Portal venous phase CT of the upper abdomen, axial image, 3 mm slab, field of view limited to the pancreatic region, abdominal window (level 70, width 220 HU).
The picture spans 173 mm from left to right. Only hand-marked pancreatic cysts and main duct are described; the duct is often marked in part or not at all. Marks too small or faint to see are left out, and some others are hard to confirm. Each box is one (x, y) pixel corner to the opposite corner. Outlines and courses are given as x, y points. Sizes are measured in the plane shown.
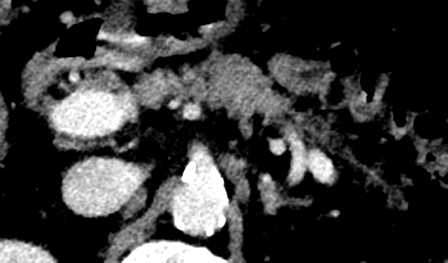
Pancreatic cyst, about 6 x 5 mm in this plane. Cyst at (51, 88) to (66, 100).